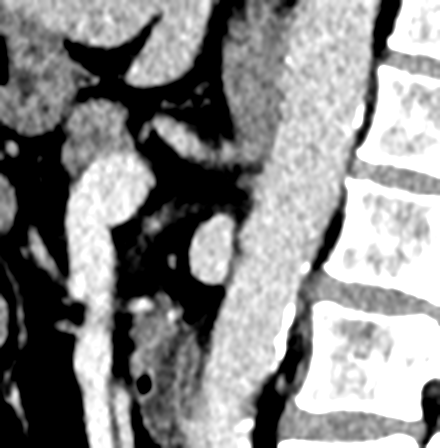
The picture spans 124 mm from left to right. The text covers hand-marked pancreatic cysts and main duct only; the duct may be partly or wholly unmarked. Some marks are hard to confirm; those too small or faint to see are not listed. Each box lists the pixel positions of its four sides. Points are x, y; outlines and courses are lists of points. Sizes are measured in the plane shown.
Abdominal CT after intravenous contrast, sagittal reformatted image, 2 mm slab, field of view limited to the pancreatic region, abdominal window (level 70, width 220 HU).
Findings: This plane does not pass through a cyst. The main duct crosses this plane, about 3 mm in caliber. Main duct at (94, 132).
Conclusion: Main pancreatic duct up to about 3 mm in this view.